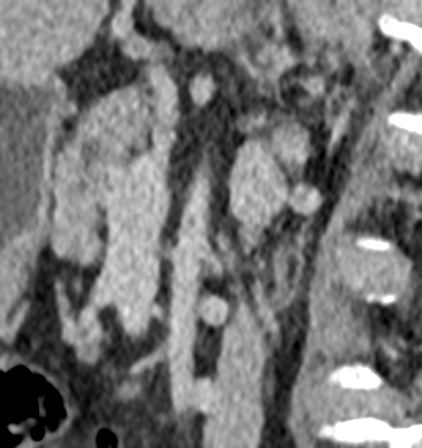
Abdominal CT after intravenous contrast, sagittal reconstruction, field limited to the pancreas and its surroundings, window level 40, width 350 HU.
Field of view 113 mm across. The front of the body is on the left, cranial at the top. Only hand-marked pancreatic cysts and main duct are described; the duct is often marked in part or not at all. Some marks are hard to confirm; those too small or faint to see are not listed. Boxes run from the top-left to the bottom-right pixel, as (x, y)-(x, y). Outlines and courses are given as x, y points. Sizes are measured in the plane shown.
Description: No pancreatic cyst is seen on this plane. The main duct is cut in two separate segments on this plane, about 4 mm wide. First duct segment at (90, 152). Second duct segment: (81, 185).
Summary: Main pancreatic duct up to about 4 mm in this view.